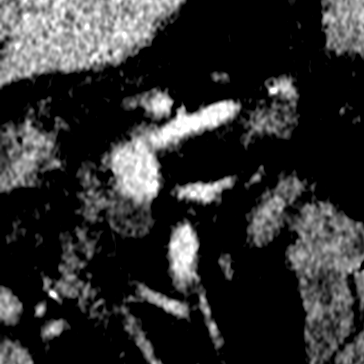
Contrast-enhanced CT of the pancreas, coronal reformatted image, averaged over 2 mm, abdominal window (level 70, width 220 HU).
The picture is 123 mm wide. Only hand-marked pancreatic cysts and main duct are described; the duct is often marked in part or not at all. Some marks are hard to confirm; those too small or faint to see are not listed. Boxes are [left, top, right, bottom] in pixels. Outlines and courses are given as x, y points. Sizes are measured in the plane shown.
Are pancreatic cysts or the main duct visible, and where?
There is a pancreatic cystic lesion, measuring about 19 by 12 mm on this plane. Position of the cyst: [101, 204, 153, 238].